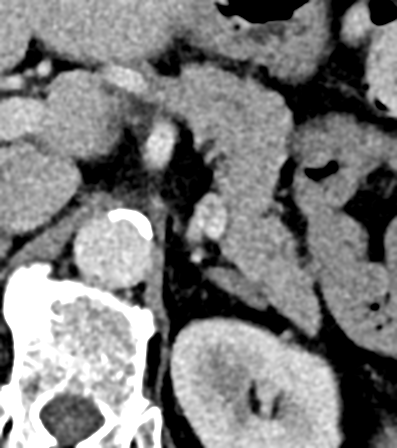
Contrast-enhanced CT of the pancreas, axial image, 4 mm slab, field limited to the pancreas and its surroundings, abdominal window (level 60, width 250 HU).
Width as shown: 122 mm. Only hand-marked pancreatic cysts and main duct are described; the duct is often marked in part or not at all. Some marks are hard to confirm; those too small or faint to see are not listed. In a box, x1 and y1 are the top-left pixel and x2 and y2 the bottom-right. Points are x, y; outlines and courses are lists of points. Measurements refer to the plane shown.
Description: This slice does not pass through a cyst. The main duct is cut in two separate segments on this slice, about 2 mm in caliber. First duct segment at (222, 96). Position of the second duct segment: (235, 103).
Conclusion: Main pancreatic duct up to about 2 mm in this view.